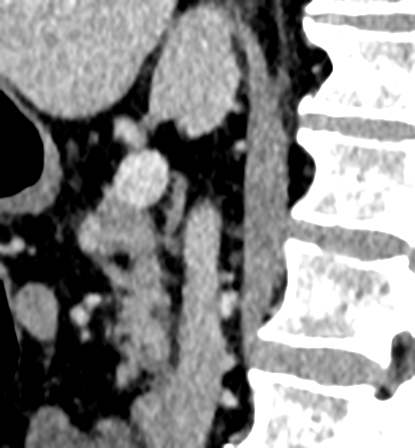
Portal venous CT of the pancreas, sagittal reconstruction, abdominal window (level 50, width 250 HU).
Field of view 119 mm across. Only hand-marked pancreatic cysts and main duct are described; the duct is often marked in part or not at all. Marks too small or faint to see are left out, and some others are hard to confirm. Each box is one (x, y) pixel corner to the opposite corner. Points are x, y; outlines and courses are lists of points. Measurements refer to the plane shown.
Description: A cyst is seen in the pancreas; it measures about 11 by 7 mm here. It measures about -60 HU. Cyst at (107, 241) to (134, 277).
Conclusion: 11 mm cyst in the pancreas.